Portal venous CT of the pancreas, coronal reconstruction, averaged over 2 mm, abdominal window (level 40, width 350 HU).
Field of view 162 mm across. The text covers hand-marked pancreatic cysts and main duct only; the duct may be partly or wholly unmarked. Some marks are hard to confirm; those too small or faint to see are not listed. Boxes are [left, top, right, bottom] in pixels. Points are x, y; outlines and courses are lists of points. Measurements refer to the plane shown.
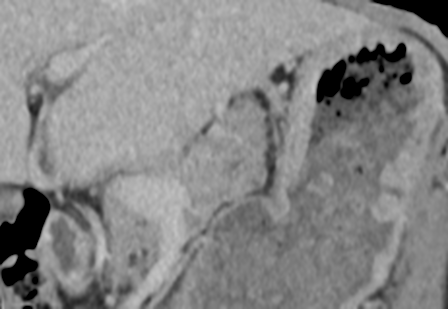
- Cysts: This plane does not pass through a cyst.
- Main duct: The main duct is cut in two separate segments on this plane, about 2 mm in diameter.
- Position: Position of the first duct segment: (142, 223). Second duct segment at (234, 165).
- Impression: Main pancreatic duct up to about 2 mm in this view.